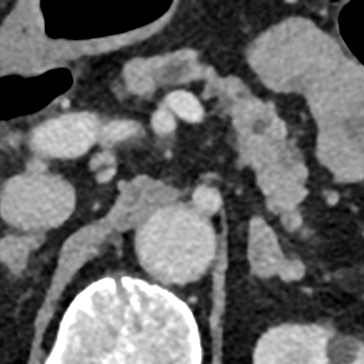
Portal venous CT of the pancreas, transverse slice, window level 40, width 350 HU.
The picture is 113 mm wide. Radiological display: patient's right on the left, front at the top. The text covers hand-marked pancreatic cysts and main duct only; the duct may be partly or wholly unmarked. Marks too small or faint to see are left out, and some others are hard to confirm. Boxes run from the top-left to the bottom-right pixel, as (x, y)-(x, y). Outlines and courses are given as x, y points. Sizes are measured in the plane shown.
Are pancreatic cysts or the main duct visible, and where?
This slice shows three cysts in the pancreas. From left to right on the picture: The first measures about 7 x 6 mm. The second measures about 6 by 5 mm. The third is about 6 by 4 mm. First cyst at (163, 62)-(181, 82). Second cyst: (252, 118)-(268, 134). Third cyst: (279, 153)-(292, 170).